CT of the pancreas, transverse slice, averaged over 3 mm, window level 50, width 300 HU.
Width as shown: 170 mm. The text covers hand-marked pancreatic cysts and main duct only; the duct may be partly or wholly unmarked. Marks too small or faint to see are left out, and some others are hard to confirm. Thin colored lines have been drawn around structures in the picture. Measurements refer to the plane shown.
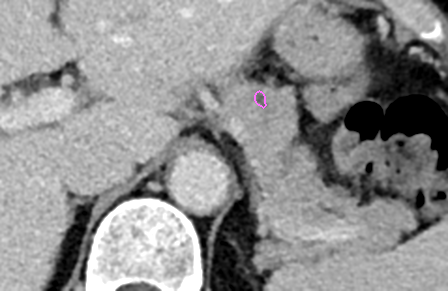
On this image: The pink outline marks the main pancreatic duct. This slice does not pass through a cyst. The main pancreatic duct is cut across, about 4 mm wide.
Conclusion: Main duct up to about 4 mm wide where seen.